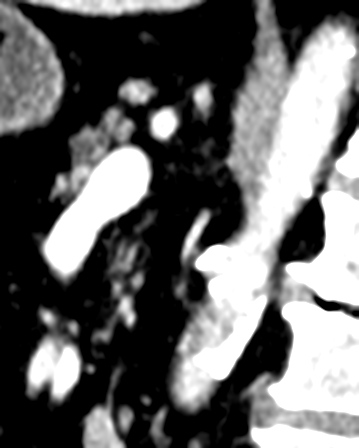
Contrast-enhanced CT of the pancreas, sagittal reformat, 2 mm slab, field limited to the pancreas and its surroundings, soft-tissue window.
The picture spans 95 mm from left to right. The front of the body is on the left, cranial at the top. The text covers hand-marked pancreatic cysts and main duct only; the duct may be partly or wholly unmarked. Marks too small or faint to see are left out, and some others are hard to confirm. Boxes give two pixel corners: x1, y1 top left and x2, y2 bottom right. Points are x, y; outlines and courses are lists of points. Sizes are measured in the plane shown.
- Cysts: There is a pancreatic cystic lesion, measuring about 6 x 4 mm on this plane.
- Position: Cyst at x1=72 y1=141 x2=92 y2=155.
- Impression: Pancreatic cystic lesion.